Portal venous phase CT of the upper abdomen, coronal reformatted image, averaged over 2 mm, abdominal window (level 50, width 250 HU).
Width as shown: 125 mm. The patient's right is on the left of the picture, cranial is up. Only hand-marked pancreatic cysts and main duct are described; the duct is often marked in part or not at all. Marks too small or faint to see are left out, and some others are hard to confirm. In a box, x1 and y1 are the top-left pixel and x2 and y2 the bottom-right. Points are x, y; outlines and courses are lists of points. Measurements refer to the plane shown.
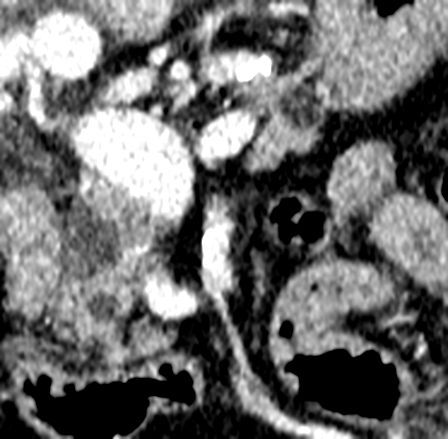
FINDINGS: Two pancreatic cystic lesions are seen on this plane. From left to right on the picture: The first is about 23 by 18 mm. The second measures about 1.3 x 1.1 cm. The first measures about 15 HU, against about 80 HU in the tissue around it. The second measures about 0 HU, against about 80 HU in the tissue around it. The edge of the first cyst runs through 68,219 112,220 118,231 118,249 120,253 118,260 86,280 81,281 72,276 61,282 59,279 60,272 64,266 69,266 73,269 78,266 75,253 68,244 73,232 66,224 66,220. The edge of the second cyst runs through 300,83 313,87 318,94 319,101 315,107 315,111 320,117 310,124 299,129 294,129 283,114 281,99.
Conclusion: Two cystic lesions of the pancreas on this image.